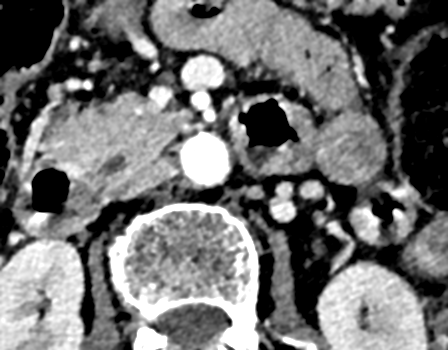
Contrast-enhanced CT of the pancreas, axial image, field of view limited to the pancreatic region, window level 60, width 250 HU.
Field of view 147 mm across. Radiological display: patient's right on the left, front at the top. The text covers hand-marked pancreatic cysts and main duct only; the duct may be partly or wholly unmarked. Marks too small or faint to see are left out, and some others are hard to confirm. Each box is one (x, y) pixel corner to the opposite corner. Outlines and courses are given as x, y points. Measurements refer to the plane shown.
The main pancreatic duct is cut across, about 4 mm in caliber. Main duct: (115, 164).